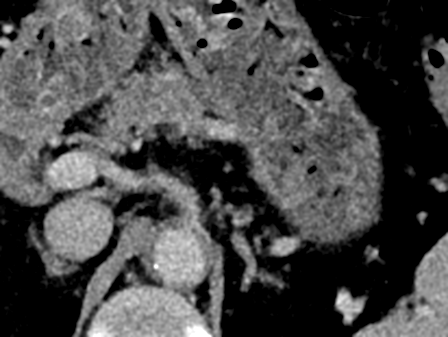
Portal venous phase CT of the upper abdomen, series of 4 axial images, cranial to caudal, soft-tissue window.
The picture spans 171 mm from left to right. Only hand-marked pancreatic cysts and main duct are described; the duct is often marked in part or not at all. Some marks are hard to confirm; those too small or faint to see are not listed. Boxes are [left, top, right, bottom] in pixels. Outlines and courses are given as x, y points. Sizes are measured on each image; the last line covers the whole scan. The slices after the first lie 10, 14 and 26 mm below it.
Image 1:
Pancreatic cyst, about 8 x 6 mm in this plane. Outline of the cyst: 146,79 150,80 150,84 148,87 149,89 156,94 150,95 146,99 144,99 142,87 146,86.
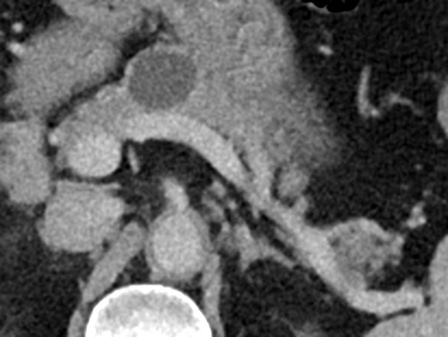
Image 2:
Pancreatic cyst, about 28 by 25 mm in this plane. Outline of the cyst: 154,50 188,53 197,68 196,80 193,89 182,103 168,109 146,110 134,101 128,90 129,78 138,55.
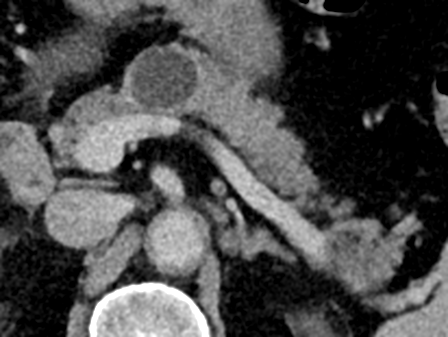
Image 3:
A cyst is seen in the pancreas; it measures about 27 x 25 mm here. Its attenuation is about 5 HU. The edge of the cyst runs through 166,48 175,50 189,57 195,63 195,69 197,73 197,85 194,92 182,103 174,107 160,109 154,113 149,113 142,109 131,92 131,72 135,60 146,50 163,50.
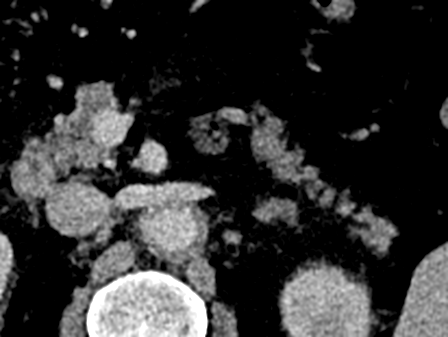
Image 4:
A cyst is seen in the pancreas; it measures about 7 x 3 mm here. Position of the cyst: [162, 79, 180, 86].
IMPRESSION: One cyst in the pancreas, 32 mm.